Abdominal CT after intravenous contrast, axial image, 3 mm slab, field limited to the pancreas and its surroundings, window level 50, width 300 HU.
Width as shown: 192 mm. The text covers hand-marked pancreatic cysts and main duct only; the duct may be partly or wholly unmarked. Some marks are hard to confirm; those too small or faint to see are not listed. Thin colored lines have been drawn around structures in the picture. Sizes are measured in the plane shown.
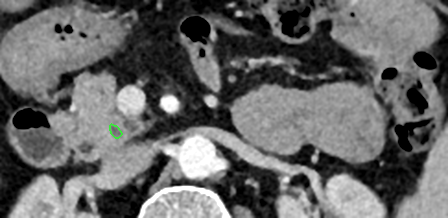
FINDINGS: The structure outlined in green is the main pancreatic duct. No pancreatic cyst is seen on this slice. The main duct crosses this plane, about 3 mm wide.
Impression: Main pancreatic duct up to about 3 mm in this view.